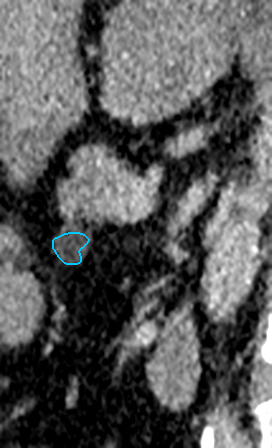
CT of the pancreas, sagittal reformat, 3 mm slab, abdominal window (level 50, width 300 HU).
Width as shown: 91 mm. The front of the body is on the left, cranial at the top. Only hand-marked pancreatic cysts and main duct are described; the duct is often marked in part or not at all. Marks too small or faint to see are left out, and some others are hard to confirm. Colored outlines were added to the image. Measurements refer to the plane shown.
The blue outline marks a pancreatic cyst. Pancreatic cyst, about 1.2 x 1.0 cm in this plane. Its attenuation is about -5 HU.